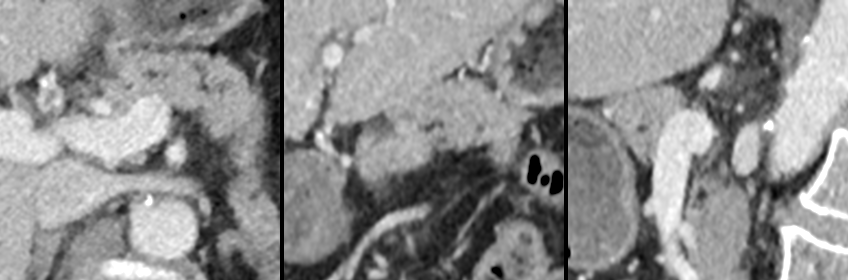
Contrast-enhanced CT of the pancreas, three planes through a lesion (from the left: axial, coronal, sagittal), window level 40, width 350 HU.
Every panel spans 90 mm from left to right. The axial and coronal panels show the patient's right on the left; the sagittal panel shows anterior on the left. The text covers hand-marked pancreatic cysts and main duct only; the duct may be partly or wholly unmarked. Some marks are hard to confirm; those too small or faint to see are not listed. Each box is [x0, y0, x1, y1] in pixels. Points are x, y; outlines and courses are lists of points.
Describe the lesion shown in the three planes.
The three planes cross in a pancreatic cystic lesion. Dimensions on these planes: 7 (transverse) x 3 (AP) x 5 (craniocaudal) mm. Cyst on the axial panel: (150, 74). Cyst on the coronal panel at [421, 118, 442, 133]. Position of the cyst on the sagittal panel: (642, 129).